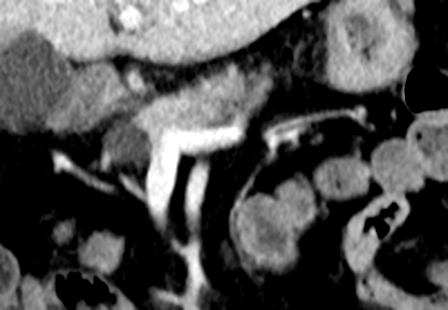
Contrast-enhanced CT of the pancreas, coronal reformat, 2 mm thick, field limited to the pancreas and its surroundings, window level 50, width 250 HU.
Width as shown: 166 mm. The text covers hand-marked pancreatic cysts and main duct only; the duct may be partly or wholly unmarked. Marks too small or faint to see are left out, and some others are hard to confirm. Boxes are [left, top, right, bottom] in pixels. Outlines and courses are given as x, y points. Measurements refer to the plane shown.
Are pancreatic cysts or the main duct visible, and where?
A cyst is seen in the pancreas; it measures about 19 x 15 mm here. Its attenuation is about 10 HU. Outline of the cyst: 125,117 129,117 130,120 139,129 143,130 147,134 149,141 149,158 144,163 137,164 133,162 124,162 118,154 110,152 102,141 102,138 106,132 111,127 119,124.